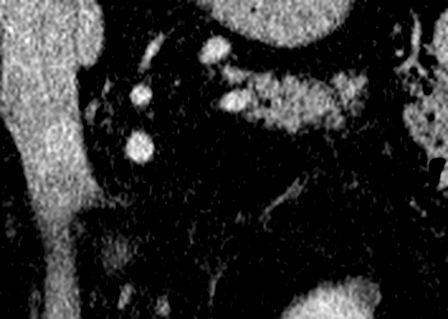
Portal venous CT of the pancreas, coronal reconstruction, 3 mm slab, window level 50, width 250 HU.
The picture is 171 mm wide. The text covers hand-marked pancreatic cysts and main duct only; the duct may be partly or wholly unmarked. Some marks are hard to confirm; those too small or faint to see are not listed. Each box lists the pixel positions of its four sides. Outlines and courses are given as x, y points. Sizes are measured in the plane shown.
There is a pancreatic cyst, measuring about 1.6 x 1.5 cm on this plane. The edge of the cyst runs through (107, 235) (125, 236) (128, 240) (135, 242) (139, 247) (139, 252) (135, 257) (135, 262) (128, 264) (122, 270) (119, 270) (112, 275) (103, 265) (103, 257) (101, 252) (101, 247) (104, 244) (102, 239).